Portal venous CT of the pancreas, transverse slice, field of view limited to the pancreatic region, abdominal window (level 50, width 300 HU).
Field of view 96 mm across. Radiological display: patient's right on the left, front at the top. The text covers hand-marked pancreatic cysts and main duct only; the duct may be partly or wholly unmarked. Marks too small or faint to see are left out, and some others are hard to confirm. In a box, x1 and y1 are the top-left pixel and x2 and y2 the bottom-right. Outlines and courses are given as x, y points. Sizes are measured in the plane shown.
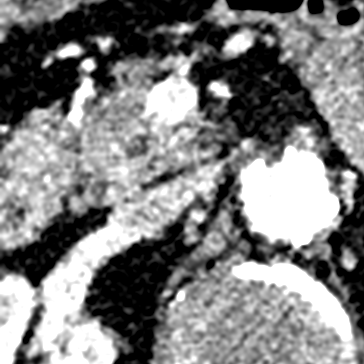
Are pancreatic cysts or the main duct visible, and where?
This slice shows two cysts in the pancreas. From left to right on the picture: The first is about 7 by 6 mm. The second measures about 4 mm. First cyst: x1=125 y1=135 x2=148 y2=157. Second cyst at (184, 125).